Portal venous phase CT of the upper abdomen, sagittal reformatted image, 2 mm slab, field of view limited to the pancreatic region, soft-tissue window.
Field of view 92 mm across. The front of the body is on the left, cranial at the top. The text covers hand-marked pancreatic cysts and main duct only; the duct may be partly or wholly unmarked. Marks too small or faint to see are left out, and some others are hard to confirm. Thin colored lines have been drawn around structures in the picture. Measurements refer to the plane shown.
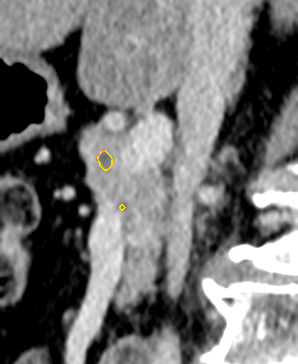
{"outlines": "The structure outlined in yellow is a cystic lesion of the pancreas.", "cysts": "A cystic lesion is seen in the pancreas; it measures about 5 mm here.", "impression": "Cystic lesion in the pancreas."}